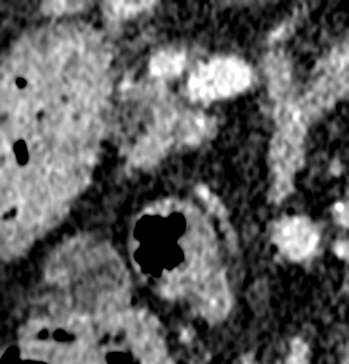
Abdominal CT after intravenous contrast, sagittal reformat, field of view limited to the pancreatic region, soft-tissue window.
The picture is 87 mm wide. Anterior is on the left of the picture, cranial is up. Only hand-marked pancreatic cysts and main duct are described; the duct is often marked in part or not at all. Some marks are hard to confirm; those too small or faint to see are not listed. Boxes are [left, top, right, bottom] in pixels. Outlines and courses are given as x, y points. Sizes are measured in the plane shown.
Pancreatic cyst, about 14 x 10 mm in this plane. Its attenuation is about 10 HU; the surrounding tissue measures about 75 HU. Cyst at [114, 97, 153, 148].